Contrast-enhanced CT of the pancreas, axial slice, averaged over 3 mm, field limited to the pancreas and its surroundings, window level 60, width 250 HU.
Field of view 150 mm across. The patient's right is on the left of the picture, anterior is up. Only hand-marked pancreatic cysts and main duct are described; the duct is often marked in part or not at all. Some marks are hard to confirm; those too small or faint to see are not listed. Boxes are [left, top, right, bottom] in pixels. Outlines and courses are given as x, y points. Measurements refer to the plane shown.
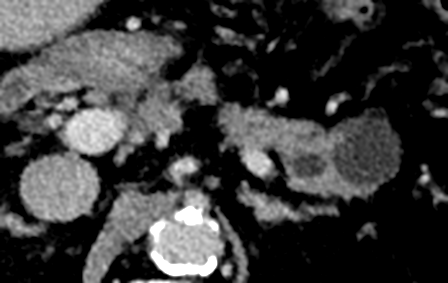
Two pancreatic cystic lesions are seen on this slice. They are listed from left to right on the picture. The first measures about 12 x 8 mm. The second measures about 23 by 22 mm. The first and second lie within 3 mm of each other; together they span about 36 x 21 mm. The first measures about 0 HU, against about 60 HU in the tissue around it. The attenuation of the second is about -5 HU. First cyst: [292, 153, 325, 177]. Position of the second cyst: [332, 121, 397, 186].